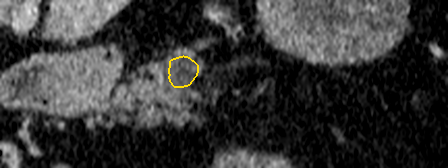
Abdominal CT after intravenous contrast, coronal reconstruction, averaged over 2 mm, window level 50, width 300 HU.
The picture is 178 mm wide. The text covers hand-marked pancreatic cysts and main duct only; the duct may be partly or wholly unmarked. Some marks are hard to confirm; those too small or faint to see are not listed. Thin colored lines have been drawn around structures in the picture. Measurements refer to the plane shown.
Description: The structure outlined in yellow is a cystic lesion of the pancreas. Pancreatic cyst, about 1.2 x 1.1 cm in this plane. Its attenuation is about 0 HU.
Conclusion: Cyst in the pancreas.